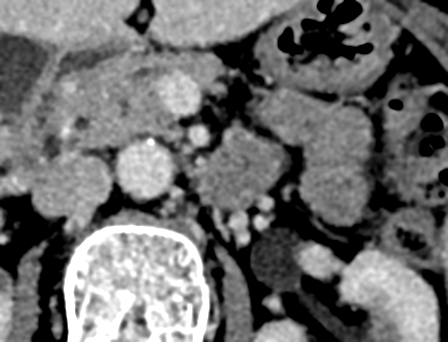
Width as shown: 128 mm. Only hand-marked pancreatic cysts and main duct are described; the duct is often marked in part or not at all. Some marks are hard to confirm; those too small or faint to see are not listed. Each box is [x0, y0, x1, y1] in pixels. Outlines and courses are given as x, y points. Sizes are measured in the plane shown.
Portal venous phase CT of the upper abdomen, transverse slice, 3 mm thick, field of view limited to the pancreatic region, window level 70, width 220 HU.
No pancreatic cyst is seen on this slice. The main pancreatic duct meets this plane in two places, about 3 mm in caliber. First duct segment at (124, 104). Course of the second duct segment: 136,75 154,70.